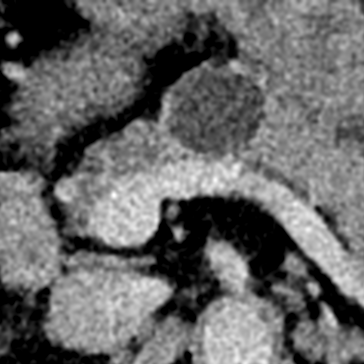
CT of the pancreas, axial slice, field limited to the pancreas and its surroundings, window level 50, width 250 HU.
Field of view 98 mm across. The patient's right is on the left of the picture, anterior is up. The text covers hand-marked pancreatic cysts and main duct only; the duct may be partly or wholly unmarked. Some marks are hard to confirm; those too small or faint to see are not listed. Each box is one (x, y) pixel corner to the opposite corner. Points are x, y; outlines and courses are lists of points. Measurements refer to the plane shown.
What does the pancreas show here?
This slice shows a cystic lesion in the pancreas, about 2.8 x 2.5 cm. It measures about 5 HU. Position of the cyst: (168, 70) to (265, 158).